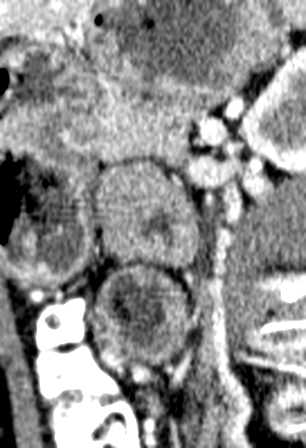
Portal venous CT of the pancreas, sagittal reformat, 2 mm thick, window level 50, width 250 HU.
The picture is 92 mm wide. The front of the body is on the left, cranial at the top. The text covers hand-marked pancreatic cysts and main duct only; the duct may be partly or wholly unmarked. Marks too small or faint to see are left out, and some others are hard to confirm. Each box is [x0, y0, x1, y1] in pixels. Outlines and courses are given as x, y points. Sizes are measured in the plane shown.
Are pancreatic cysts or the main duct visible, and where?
This plane does not pass through a cyst. The main duct crosses this plane, about 2 mm in diameter. Main duct at (166, 126).